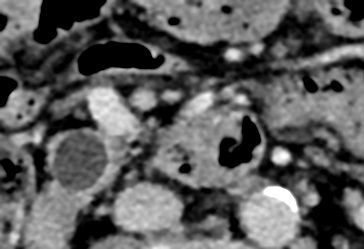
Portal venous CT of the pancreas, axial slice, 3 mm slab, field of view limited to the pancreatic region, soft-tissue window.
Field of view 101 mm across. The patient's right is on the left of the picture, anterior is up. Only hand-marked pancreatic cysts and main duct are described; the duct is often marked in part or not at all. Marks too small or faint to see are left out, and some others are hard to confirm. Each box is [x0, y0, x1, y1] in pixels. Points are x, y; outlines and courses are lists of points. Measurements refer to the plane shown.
FINDINGS: A cystic lesion is seen in the pancreas; it measures about 17 x 15 mm here. It measures about 5 HU. The edge of the cyst runs through 78,132 91,134 103,144 107,155 107,162 101,175 91,186 72,192 63,187 56,178 53,171 53,163 58,144 66,137.
Summary: Pancreatic cystic lesion, up to 17 mm.